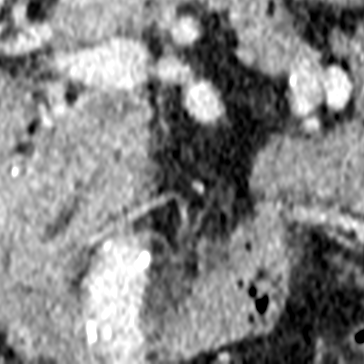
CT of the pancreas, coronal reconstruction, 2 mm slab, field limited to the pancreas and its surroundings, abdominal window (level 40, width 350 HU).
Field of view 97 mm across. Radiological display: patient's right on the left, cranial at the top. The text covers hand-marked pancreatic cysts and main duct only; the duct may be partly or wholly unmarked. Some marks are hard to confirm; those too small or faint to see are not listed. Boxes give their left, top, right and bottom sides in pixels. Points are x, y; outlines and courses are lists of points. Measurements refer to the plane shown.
{"cysts": "A single pancreatic lesion appears as two separate cystic areas that join on other planes. They are listed from left to right on the picture. The first is about 2.3 x 1.5 cm. The second is about 8 x 6 mm. The first and second lie within 3 mm of each other; together they span about 28 x 15 mm.", "main duct": "The main duct can be followed for about 20 mm on this plane, about 4 mm in caliber.", "position": "Outline of the first part: (162, 258) (184, 258) (188, 260) (186, 268) (192, 272) (210, 267) (220, 271) (222, 276) (194, 286) (182, 301) (183, 310) (181, 313) (149, 314) (144, 310) (143, 304) (149, 295) (150, 278) (159, 269). Second part: left=200, top=240, right=224, bottom=260. Course of the main duct: (46, 237) (67, 213) (81, 186).", "impression": "Cystic lesion in the pancreas. Main duct up to about 4 mm wide where seen."}